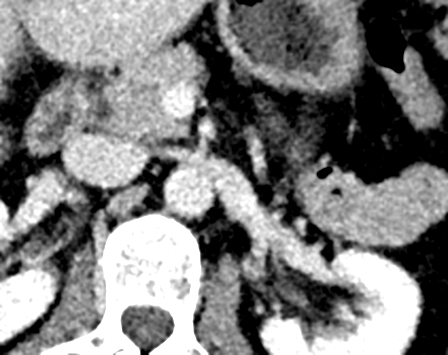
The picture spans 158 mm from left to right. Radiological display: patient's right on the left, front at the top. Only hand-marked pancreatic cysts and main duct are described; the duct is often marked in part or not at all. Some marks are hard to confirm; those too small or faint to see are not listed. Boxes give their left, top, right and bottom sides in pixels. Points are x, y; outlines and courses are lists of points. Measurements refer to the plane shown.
Portal venous phase CT of the upper abdomen, axial image, 4 mm slab, field limited to the pancreas and its surroundings, abdominal window (level 50, width 250 HU).
This slice does not pass through a cyst. The main pancreatic duct is cut across, about 2 mm in caliber. Main duct: (144, 87).